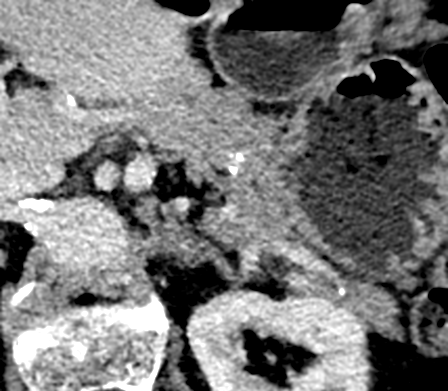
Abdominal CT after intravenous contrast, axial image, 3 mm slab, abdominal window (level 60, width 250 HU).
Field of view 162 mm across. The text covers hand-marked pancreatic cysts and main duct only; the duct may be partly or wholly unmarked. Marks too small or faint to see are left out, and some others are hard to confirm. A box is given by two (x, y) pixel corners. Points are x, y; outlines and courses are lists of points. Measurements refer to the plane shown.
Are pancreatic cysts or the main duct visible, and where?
This slice does not pass through a cyst. The main pancreatic duct meets this plane in three places, 2 to 4 mm in caliber. Position of the first duct segment: (190, 100). Second duct segment at (212, 121). Position of the third duct segment: (226, 132).